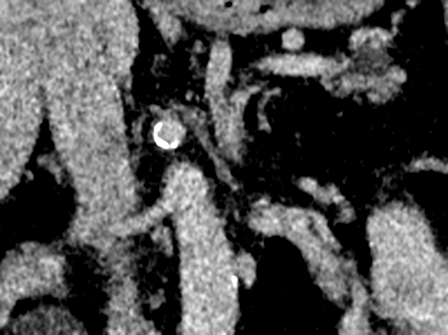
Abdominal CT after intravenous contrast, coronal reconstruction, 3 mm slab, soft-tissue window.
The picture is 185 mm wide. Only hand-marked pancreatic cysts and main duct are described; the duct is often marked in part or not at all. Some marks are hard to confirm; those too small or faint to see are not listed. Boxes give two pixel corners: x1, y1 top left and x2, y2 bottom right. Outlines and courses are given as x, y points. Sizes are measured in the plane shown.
A cyst is seen in the pancreas; it measures about 18 x 12 mm here. It measures about -5 HU. The edge of the cyst runs through 359,46 367,46 371,48 378,56 382,56 387,59 386,64 391,69 391,71 383,77 374,76 367,77 354,71 349,66 354,62 354,55 357,47.